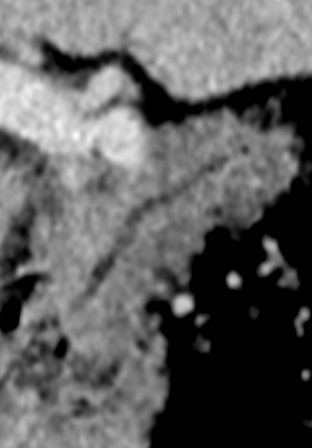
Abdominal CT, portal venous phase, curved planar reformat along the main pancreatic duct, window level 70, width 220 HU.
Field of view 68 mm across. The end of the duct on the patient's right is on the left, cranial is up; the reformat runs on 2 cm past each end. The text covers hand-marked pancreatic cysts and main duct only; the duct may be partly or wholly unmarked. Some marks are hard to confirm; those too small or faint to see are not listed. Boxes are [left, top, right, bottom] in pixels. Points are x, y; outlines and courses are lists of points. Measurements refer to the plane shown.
On this image: Pancreatic cystic lesion, about 4 mm in this plane. The main duct can be followed for about 45 mm on this reformat, about 3 mm wide. Position of the cyst: (101, 184). The main duct runs through 92,288 110,256 132,223 149,203 186,186 218,161.
Summary: Pancreatic cystic lesion. Main pancreatic duct up to about 3 mm in this view.